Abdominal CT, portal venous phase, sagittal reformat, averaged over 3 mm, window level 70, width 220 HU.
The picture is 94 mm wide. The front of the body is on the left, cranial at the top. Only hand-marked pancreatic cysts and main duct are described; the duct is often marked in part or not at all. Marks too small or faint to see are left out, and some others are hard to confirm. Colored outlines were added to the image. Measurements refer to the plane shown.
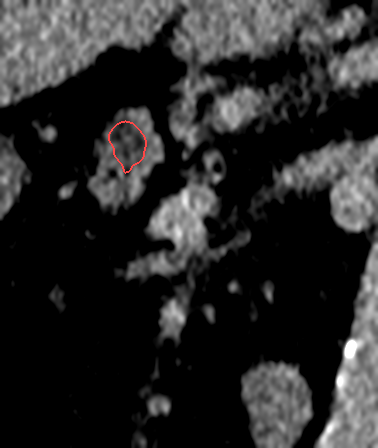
- Outlines: The red outline marks a pancreatic cyst.
- Cysts: This plane shows a cystic lesion in the pancreas, about 12 by 9 mm.
- Measurements: It measures about 10 HU.
- Impression: Pancreatic cystic lesion.